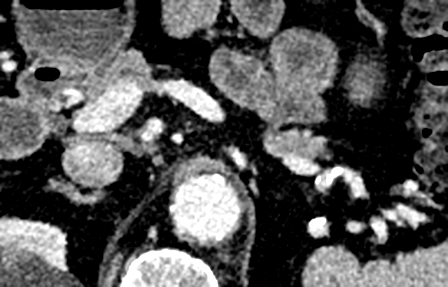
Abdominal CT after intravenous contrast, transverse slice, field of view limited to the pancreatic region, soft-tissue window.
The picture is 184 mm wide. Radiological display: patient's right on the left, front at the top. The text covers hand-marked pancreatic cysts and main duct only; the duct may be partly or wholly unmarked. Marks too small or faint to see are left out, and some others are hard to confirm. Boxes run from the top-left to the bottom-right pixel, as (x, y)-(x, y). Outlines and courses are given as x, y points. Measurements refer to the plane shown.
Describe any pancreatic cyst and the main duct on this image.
No pancreatic cyst is seen on this slice. The main duct can be followed for about 11 mm on this slice, about 3 mm in caliber. The main duct runs through (123, 72) (142, 75).